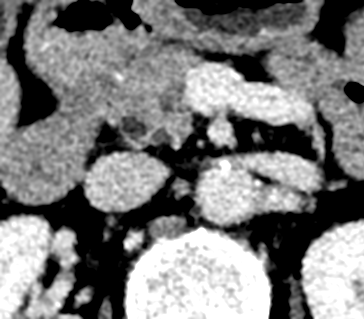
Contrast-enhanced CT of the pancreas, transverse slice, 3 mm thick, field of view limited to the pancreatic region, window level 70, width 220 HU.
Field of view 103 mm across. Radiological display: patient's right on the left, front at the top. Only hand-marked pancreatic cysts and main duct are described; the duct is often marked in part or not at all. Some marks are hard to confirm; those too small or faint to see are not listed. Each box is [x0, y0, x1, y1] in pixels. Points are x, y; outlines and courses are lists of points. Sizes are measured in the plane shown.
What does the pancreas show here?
This slice shows a cystic lesion in the pancreas, about 4 mm. The main pancreatic duct is cut across, about 3 mm wide. Position of the cyst: (162, 139). Position of the main duct: (166, 107).